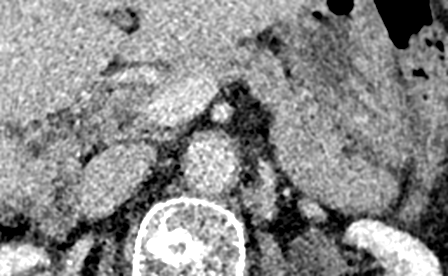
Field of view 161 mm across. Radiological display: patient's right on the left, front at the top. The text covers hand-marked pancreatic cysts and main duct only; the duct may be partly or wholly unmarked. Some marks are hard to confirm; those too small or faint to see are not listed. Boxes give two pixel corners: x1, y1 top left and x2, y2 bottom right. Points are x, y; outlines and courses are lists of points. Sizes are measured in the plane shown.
CT of the pancreas, axial image, field limited to the pancreas and its surroundings, abdominal window (level 50, width 300 HU).
The main pancreatic duct meets this plane in two places, about 2 mm in caliber. The first duct segment runs through 234,63 248,66. Second duct segment: (259, 69).